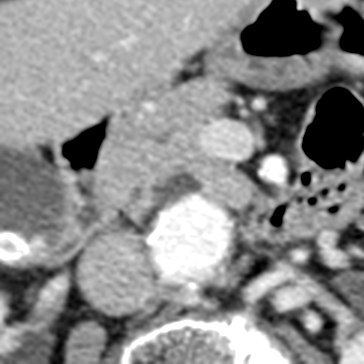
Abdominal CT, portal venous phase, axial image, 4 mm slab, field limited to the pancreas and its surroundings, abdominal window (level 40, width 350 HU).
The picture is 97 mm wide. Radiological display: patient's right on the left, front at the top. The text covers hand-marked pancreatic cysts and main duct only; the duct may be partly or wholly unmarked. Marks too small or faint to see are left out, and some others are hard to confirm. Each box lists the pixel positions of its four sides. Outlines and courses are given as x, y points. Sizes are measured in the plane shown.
Pancreatic cystic lesion, about 12 by 6 mm in this plane. Its attenuation is about 10 HU. Position of the cyst: left=157, top=171, right=199, bottom=197.